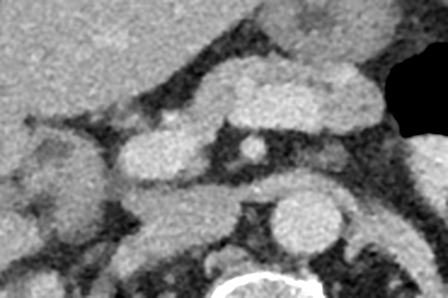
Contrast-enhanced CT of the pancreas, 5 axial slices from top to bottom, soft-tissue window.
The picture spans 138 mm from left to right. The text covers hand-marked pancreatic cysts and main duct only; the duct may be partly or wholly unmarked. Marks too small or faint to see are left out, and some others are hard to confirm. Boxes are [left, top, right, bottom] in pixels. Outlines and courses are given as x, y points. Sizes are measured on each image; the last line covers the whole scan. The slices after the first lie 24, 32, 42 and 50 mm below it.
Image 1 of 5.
This slice shows a cyst in the pancreas, about 3 mm. Cyst: (363, 108).
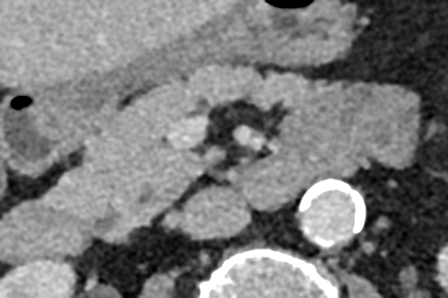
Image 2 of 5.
This slice does not pass through a cyst. The main pancreatic duct is cut across, about 3 mm wide. Position of the main duct: (143, 199).
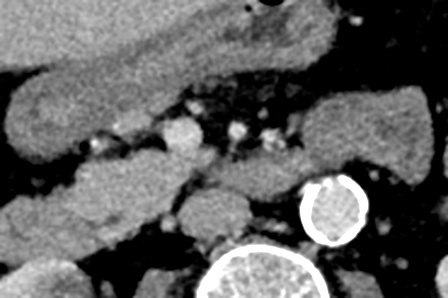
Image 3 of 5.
No pancreatic cyst is seen on this slice. The main pancreatic duct is cut across, about 2 mm in diameter. Main duct: (111, 220).
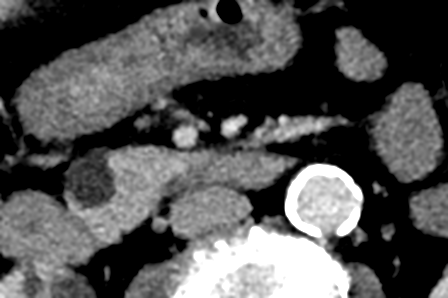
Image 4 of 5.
There is a pancreatic cyst, measuring about 19 x 16 mm on this slice. Position of the cyst: [65, 149, 114, 207].
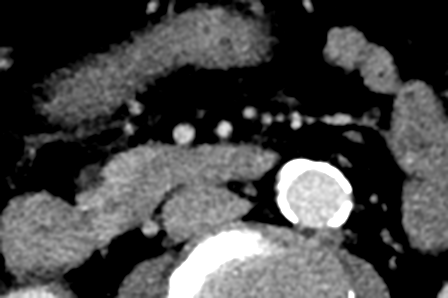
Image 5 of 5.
A cyst is seen in the pancreas; it measures about 10 x 7 mm here. Cyst: [81, 163, 102, 191].
IMPRESSION: Two cystic lesions of the pancreas, the largest 20 mm. The main duct measures up to about 3 mm.